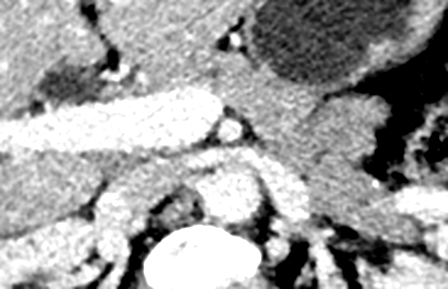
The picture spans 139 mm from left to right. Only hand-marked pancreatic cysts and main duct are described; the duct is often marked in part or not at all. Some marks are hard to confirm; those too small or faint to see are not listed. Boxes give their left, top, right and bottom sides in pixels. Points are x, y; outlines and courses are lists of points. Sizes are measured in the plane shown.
CT of the pancreas, axial image, field of view limited to the pancreatic region, window level 70, width 220 HU.
- Cysts: This slice does not pass through a cyst.
- Main duct: The main duct crosses this plane, about 3 mm wide.
- Position: Main duct: (214, 72).
- Impression: Main duct up to about 3 mm wide where seen.